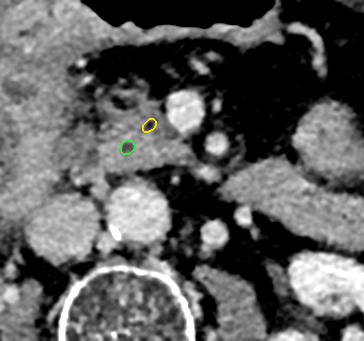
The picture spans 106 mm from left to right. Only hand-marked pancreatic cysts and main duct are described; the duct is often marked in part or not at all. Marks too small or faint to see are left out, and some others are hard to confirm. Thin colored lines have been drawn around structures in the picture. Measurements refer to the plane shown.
Contrast-enhanced CT of the pancreas, axial image, field limited to the pancreas and its surroundings, window level 50, width 250 HU.
FINDINGS: The yellow outline marks a pancreatic cyst. The green outline marks the main pancreatic duct. This slice shows a cystic lesion in the pancreas, about 4 mm. It lies about 5 mm from the main duct. The main duct crosses this plane, about 3 mm in diameter.
Impression: Pancreatic cystic lesion. Main pancreatic duct up to about 3 mm in this view.